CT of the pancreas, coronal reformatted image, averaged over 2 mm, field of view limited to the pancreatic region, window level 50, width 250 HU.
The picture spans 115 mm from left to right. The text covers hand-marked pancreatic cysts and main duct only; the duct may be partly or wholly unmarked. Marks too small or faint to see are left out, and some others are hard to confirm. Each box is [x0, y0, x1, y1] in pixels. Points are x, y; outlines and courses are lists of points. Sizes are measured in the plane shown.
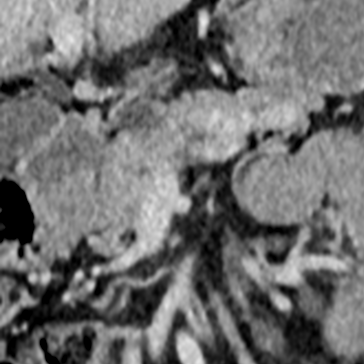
FINDINGS: This plane shows a cyst in the pancreas, about 12 x 9 mm. It measures about 15 HU, against about 60 HU in the tissue around it. The main pancreatic duct is cut across, about 2 mm in diameter. Outline of the cyst: 141,105 149,105 152,108 154,116 157,119 156,125 148,131 143,128 121,126 121,118. Position of the main duct: (143, 173).
IMPRESSION: Pancreatic cyst. Main pancreatic duct up to about 2 mm in this view.